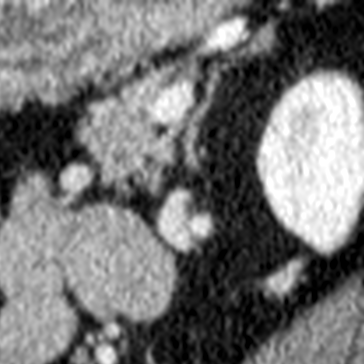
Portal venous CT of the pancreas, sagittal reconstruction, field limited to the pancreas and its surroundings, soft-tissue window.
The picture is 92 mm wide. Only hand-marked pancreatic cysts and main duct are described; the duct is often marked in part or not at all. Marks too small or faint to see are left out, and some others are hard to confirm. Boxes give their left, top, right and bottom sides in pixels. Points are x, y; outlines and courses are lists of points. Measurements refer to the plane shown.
This plane shows a cystic lesion in the pancreas, about 4 mm. It lies about 4 mm from the main duct. The main duct crosses this plane, about 3 mm in caliber. Position of the cyst: (148, 161). Main duct at (121, 157).